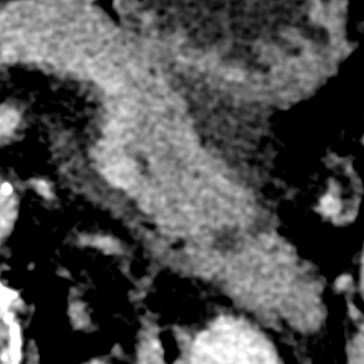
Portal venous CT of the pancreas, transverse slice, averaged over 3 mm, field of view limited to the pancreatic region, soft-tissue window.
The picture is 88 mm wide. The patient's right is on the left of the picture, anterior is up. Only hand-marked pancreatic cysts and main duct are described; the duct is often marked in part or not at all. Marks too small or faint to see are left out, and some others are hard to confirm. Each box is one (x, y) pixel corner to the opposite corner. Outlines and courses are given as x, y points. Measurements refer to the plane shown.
Description: A cyst is seen in the pancreas; it measures about 7 x 6 mm here. Position of the cyst: (211, 228) to (237, 252).
Conclusion: Cyst in the pancreas.